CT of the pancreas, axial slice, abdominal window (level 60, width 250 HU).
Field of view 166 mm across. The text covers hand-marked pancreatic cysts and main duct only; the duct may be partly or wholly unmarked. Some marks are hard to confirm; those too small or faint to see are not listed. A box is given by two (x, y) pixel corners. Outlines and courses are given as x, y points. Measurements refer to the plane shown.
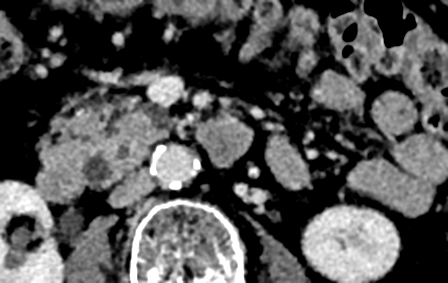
This slice shows a cyst in the pancreas, about 12 x 8 mm. Its attenuation is about 20 HU. The main duct crosses this plane, about 4 mm wide. The edge of the cyst runs through (145, 105) (149, 105) (152, 108) (162, 107) (167, 110) (167, 128) (156, 129) (151, 125) (149, 117) (144, 112). Main duct: (122, 153).